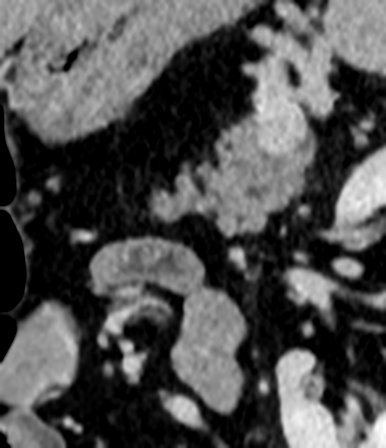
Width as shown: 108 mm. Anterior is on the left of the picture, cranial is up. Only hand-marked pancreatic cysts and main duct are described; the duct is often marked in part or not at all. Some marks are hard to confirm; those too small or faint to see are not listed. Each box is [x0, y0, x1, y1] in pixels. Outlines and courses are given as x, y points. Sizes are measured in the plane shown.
Abdominal CT after intravenous contrast, sagittal reformatted image, 2 mm thick, field limited to the pancreas and its surroundings, abdominal window (level 50, width 300 HU).
No pancreatic cyst is seen on this plane. The main duct crosses this plane, about 3 mm wide. Main duct: (253, 192).